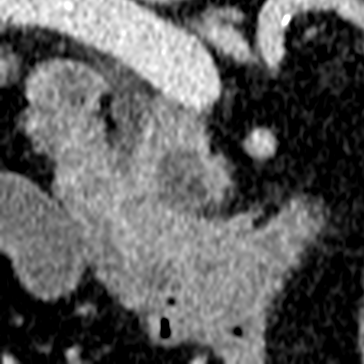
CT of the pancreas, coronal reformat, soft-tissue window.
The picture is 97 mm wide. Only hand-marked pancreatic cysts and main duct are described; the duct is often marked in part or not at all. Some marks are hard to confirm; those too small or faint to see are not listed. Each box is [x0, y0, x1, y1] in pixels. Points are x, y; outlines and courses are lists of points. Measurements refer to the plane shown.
Findings: Pancreatic cystic lesion, about 20 by 14 mm in this plane. It measures about 30 HU. Cyst at [155, 148, 213, 217].
IMPRESSION: 20 mm cystic lesion in the pancreas.